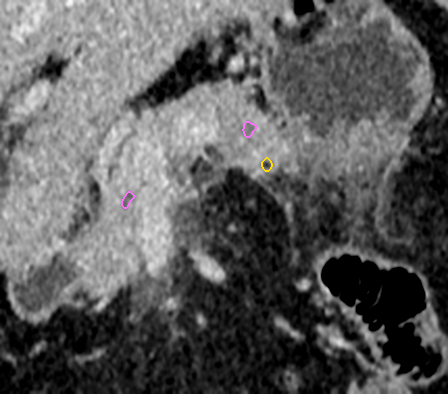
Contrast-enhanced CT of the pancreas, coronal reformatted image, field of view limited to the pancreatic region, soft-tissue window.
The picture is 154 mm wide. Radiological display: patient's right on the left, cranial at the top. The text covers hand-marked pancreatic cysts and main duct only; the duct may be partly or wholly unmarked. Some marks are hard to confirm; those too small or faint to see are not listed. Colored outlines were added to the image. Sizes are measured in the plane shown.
- Outlines: The structure outlined in yellow is a cystic lesion of the pancreas. The structure outlined in pink is the main pancreatic duct.
- Cysts: This plane shows a cystic lesion in the pancreas, about 4 mm.
- Measurements: It lies about 10 mm from the main duct.
- Main duct: The main duct is cut in two separate segments on this plane, about 3 mm in caliber.
- Impression: Pancreatic cystic lesion, up to 4 mm. Main pancreatic duct up to about 3 mm in this view.